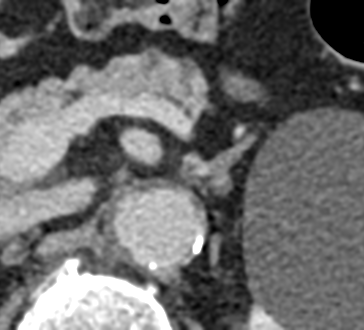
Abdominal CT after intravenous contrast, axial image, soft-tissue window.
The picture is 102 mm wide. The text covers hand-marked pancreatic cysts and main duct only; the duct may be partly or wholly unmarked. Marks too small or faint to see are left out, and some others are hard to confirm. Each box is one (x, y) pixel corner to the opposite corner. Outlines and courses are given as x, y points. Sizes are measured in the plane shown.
- Cysts: There are three pancreatic cysts in view. They are listed from left to right on the picture. The first is about 5 mm. The second is about 6 x 4 mm. The third measures about 6 by 4 mm.
- Position: Position of the first cyst: (15, 117). Position of the second cyst: (146, 49) to (161, 70). Third cyst at (179, 64) to (196, 82).
- Impression: Three cystic lesions of the pancreas on this image.